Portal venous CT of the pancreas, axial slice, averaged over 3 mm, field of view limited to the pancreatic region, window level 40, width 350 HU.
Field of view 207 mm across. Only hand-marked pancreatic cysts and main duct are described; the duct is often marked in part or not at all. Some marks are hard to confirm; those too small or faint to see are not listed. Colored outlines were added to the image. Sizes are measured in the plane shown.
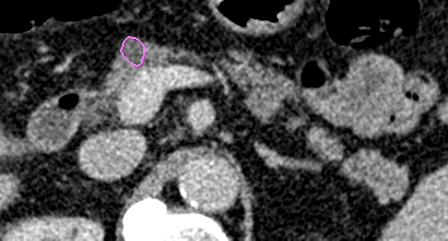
Description: The pink outline marks a pancreatic cyst. A cyst is seen in the pancreas; it measures about 1.3 x 1.0 cm here. It measures about 15 HU.
Summary: Cyst in the pancreas.